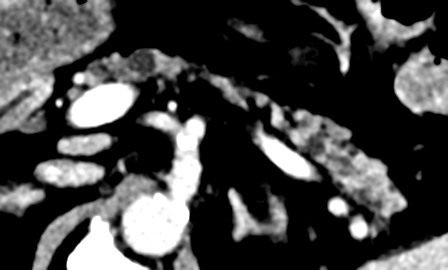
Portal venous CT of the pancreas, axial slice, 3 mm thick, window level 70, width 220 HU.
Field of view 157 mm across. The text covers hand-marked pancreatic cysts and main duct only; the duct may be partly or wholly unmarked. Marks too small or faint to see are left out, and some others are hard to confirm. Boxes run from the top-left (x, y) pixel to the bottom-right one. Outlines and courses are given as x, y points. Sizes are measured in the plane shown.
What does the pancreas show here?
There are three pancreatic cysts in view. From left to right on the picture: The first is about 10 x 9 mm. The second is about 10 by 7 mm. The third measures about 7 x 5 mm. The first measures about 10 HU. The second measures about 10 HU. The edge of the first cyst runs through 140,50 146,50 150,52 154,58 154,67 151,71 145,74 129,67 130,56. The edge of the second cyst runs through 322,131 327,134 323,139 322,150 318,153 307,152 305,150 305,144 308,138 315,133. Third cyst: (354, 188) to (368, 205).